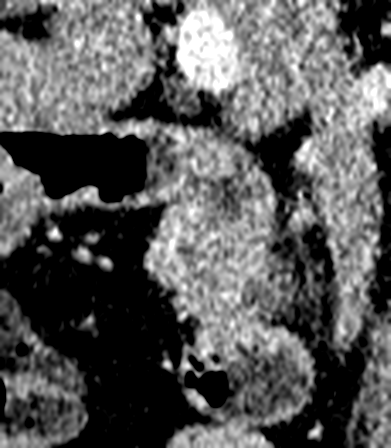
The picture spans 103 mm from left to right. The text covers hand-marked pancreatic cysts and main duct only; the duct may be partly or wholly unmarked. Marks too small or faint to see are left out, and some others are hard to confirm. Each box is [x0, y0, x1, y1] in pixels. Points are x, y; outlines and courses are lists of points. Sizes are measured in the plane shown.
Abdominal CT after intravenous contrast, sagittal reconstruction, field of view limited to the pancreatic region, abdominal window (level 60, width 250 HU).
Description: A cystic lesion is seen in the pancreas; it measures about 5 mm here. Cyst: (184, 247).
Summary: Pancreatic cystic lesion.